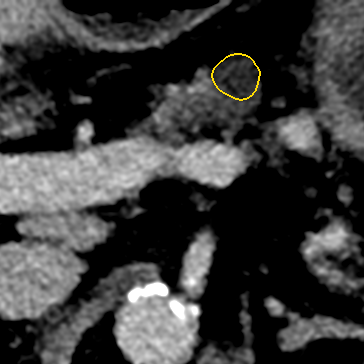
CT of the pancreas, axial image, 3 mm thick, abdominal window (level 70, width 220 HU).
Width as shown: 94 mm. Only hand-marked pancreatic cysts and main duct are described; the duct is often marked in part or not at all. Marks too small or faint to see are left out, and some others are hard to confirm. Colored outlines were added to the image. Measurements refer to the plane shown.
Findings: The yellow outline marks a pancreatic cyst. A cystic lesion is seen in the pancreas; it measures about 12 mm here. Its attenuation is about -5 HU.
IMPRESSION: Cystic lesion in the pancreas.